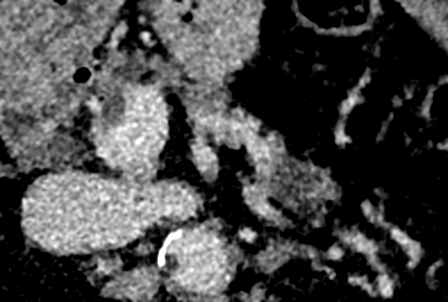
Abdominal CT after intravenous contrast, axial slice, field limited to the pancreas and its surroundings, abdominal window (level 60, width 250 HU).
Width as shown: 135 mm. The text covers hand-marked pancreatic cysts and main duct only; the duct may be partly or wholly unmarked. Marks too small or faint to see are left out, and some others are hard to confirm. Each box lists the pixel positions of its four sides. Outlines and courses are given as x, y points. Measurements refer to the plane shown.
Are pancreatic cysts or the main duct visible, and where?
A cystic lesion is seen in the pancreas; it measures about 1.4 x 1.3 cm here. Its attenuation is about 10 HU. Cyst: left=268, top=158, right=312, bottom=201.